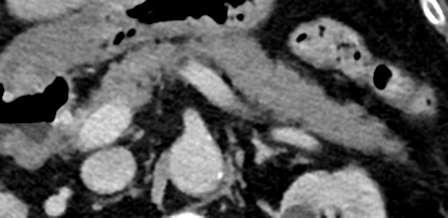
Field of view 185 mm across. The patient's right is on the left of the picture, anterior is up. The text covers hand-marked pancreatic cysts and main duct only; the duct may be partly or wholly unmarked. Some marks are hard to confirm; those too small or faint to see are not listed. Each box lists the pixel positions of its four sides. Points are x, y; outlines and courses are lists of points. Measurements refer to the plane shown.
Abdominal CT after intravenous contrast, transverse slice, averaged over 3 mm, field of view limited to the pancreatic region, soft-tissue window.
Pancreatic cyst, about 3 mm in this plane. Position of the cyst: (116, 81).